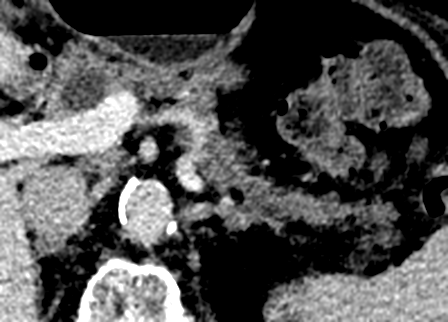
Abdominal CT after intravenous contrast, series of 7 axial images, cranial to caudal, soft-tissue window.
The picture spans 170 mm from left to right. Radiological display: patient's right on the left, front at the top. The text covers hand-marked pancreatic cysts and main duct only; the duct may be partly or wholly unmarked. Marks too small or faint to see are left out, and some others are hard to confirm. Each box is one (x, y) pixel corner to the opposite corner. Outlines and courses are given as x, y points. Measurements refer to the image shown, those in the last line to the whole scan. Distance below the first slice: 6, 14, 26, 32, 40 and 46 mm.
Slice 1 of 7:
This slice shows a cyst in the pancreas, about 2.1 x 1.6 cm. It measures about 30 HU, against about 85 HU in the tissue around it. Cyst: (60, 66) to (109, 112).
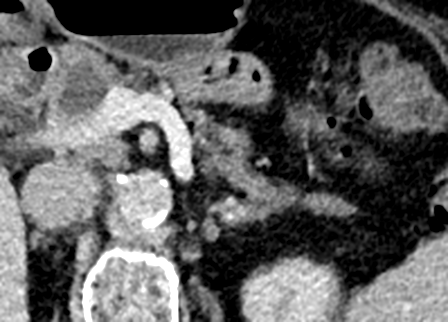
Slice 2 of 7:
Pancreatic cyst, about 23 by 17 mm in this plane. Cyst at (58, 57) to (107, 115).
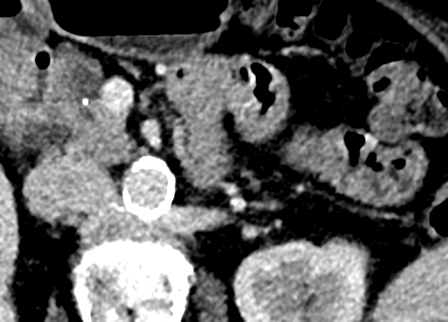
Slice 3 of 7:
There is a pancreatic cyst, measuring about 14 x 10 mm on this slice. The main pancreatic duct is cut across, about 4 mm in diameter. Cyst at (64, 63) to (98, 89). Main duct: (87, 114).
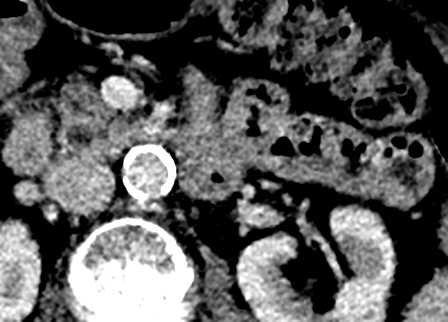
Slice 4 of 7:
No pancreatic cyst is seen on this slice. The main pancreatic duct is cut across, about 4 mm in diameter. Position of the main duct: (102, 133).
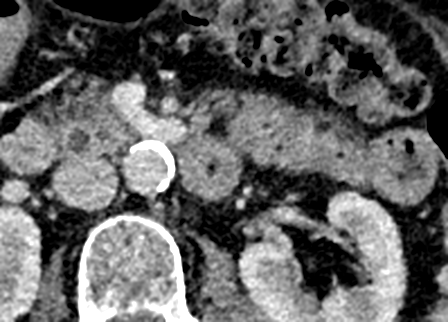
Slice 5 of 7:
No pancreatic cyst is seen on this slice. The main pancreatic duct is cut across, about 5 mm in caliber. Main duct at (102, 134).
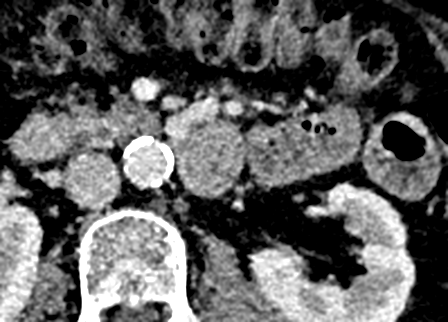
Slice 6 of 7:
No pancreatic cyst is seen on this slice. The main duct crosses this plane, about 5 mm wide. Main duct at (104, 132).
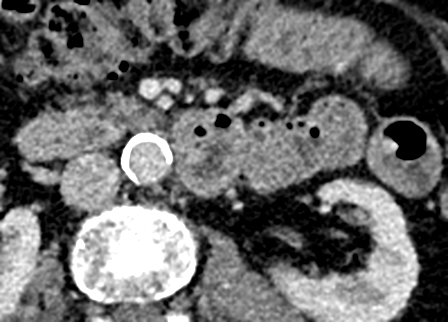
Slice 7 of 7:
No pancreatic cyst is seen on this slice. The main duct crosses this plane, about 4 mm in diameter. Position of the main duct: (99, 131).
Conclusion: One cyst in the pancreas, 27 mm.